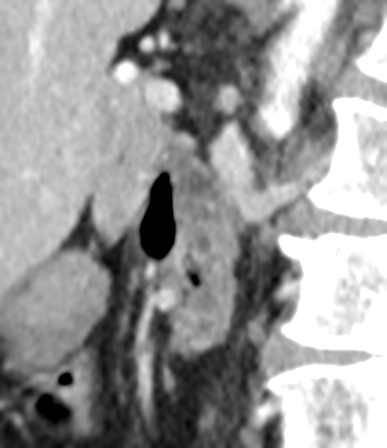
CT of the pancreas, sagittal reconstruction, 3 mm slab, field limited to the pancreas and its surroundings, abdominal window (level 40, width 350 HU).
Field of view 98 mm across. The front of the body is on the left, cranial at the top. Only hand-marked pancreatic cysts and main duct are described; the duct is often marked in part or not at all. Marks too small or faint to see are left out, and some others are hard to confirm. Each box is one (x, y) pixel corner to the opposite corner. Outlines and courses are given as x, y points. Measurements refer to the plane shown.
- Cysts: No pancreatic cyst is seen on this plane.
- Main duct: The main duct crosses this plane, about 3 mm in diameter.
- Position: Position of the main duct: (122, 156).
- Impression: Main pancreatic duct up to about 3 mm in this view.